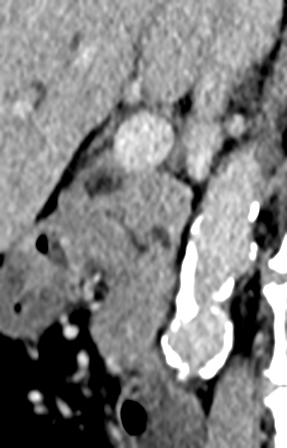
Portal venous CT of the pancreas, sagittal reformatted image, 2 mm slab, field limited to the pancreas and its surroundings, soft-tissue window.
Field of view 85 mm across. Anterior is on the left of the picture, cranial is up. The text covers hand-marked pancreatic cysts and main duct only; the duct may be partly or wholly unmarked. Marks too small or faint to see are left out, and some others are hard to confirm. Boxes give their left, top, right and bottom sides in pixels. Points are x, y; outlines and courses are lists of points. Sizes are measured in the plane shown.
Pancreatic cystic lesion, about 14 x 11 mm in this plane. Its attenuation is about 15 HU. The main pancreatic duct meets this plane in two places, about 4 mm wide. Cyst at left=77, top=158, right=123, bottom=196. First duct segment: (142, 247). Position of the second duct segment: (161, 235).